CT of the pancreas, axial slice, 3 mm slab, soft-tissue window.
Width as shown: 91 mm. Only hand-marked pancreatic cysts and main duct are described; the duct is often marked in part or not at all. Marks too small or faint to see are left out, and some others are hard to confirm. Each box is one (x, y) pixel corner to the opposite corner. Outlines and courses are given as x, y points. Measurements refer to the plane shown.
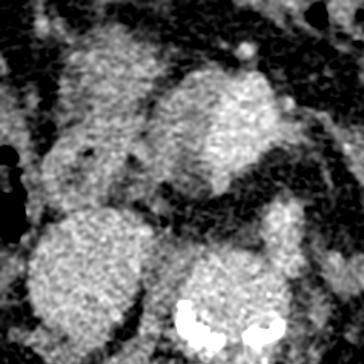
A cystic lesion is seen in the pancreas; it measures about 11 x 10 mm here. It measures about 5 HU. The edge of the cyst runs through 181,158 190,158 201,168 210,171 209,187 205,193 198,196 186,196 173,187 174,170.